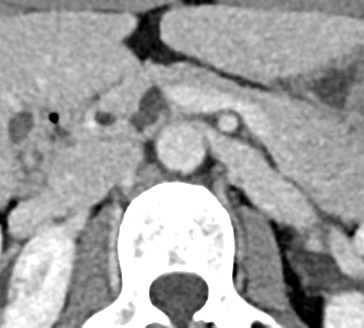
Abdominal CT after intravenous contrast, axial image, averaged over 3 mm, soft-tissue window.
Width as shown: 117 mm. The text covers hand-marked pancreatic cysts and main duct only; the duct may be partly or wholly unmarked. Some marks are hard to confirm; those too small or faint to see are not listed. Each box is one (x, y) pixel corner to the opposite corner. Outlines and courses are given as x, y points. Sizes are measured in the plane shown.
{"cysts": "Pancreatic cyst, about 16 by 9 mm in this plane.", "measurements": "Its attenuation is about 25 HU; the surrounding tissue measures about 100 HU.", "position": "Cyst at (130, 86) to (167, 130).", "impression": "Cyst in the pancreas."}